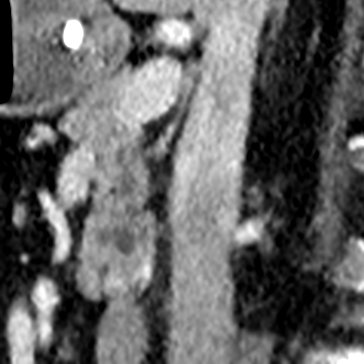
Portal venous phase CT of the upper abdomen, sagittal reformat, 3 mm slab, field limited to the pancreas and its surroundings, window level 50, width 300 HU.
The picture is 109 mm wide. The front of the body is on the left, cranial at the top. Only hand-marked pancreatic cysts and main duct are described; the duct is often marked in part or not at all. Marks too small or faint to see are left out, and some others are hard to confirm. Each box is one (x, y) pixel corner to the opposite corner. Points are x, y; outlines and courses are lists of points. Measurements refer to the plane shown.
Three pancreatic cystic lesions are seen on this plane. They are listed from left to right, the upper first where one lies above another. The first is about 7 x 3 mm. The second is about 6 by 4 mm. The third measures about 12 x 8 mm. The second lies about 5 mm from the main duct. The attenuation of the third is about 5 HU. The main pancreatic duct meets this plane in two places, 3 to 5 mm in diameter. Position of the first cyst: (97, 263) to (108, 283). Second cyst: (111, 179) to (130, 190). Outline of the third cyst: 114,228 126,228 133,234 134,249 128,255 118,253 109,237 104,245 100,244 99,235 102,232 106,234 108,238. Position of the first duct segment: (100, 105). Second duct segment: (120, 156).